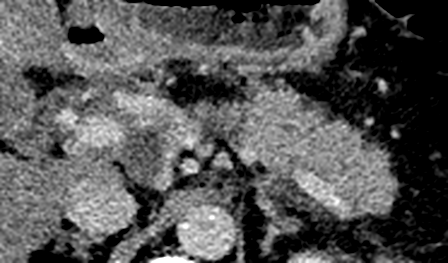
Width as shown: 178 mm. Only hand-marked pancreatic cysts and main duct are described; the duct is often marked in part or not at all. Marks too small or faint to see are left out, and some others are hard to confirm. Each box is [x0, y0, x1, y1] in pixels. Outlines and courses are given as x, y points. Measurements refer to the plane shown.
Abdominal CT after intravenous contrast, transverse slice, field limited to the pancreas and its surroundings, soft-tissue window.
FINDINGS: This slice does not pass through a cyst. The main duct is cut in two separate segments on this slice, about 3 mm in caliber. The first duct segment runs through 284,127 291,127. Second duct segment: (344, 166).
Summary: Main pancreatic duct up to about 3 mm in this view.